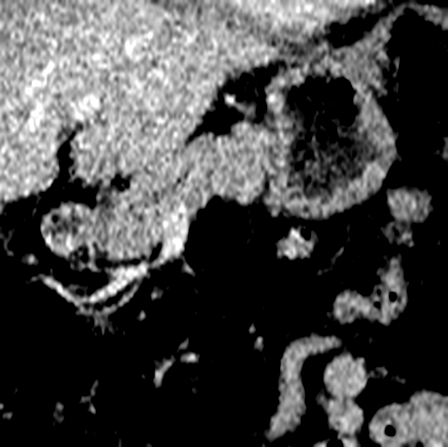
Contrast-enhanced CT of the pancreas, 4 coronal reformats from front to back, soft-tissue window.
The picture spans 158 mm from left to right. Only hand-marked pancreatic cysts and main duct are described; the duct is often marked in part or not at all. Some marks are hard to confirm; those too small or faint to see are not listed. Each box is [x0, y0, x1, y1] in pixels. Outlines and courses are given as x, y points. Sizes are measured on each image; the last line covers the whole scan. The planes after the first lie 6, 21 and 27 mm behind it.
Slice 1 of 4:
This plane does not pass through a cyst. The main pancreatic duct meets this plane in two places, about 3 mm wide. Course of the first duct segment: 155,200 173,186 190,166. Position of the second duct segment: (251, 161).
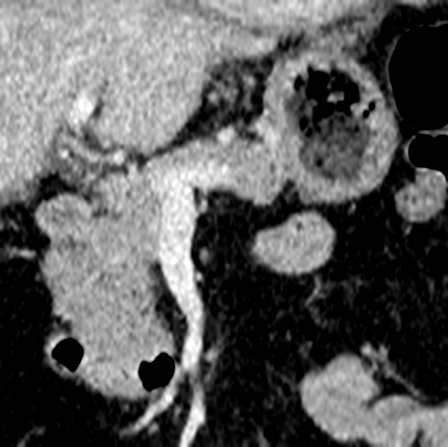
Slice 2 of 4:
No pancreatic cyst is seen on this plane. The main pancreatic duct is cut across, about 2 mm in diameter. Main duct at (271, 167).
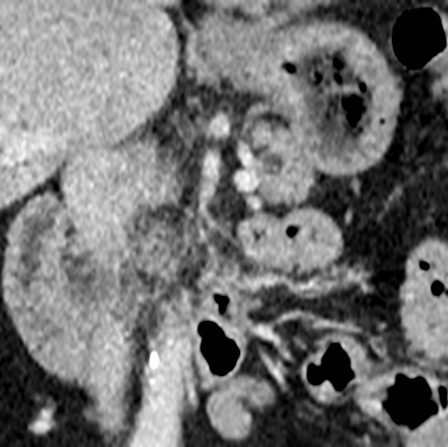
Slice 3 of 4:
A cystic lesion is seen in the pancreas; it measures about 10 x 8 mm here. It measures about 10 HU. The main pancreatic duct is cut across, about 2 mm wide. Outline of the cyst: 266,149 276,152 281,156 282,168 277,174 267,173 261,161 258,159. Main duct at (290, 169).
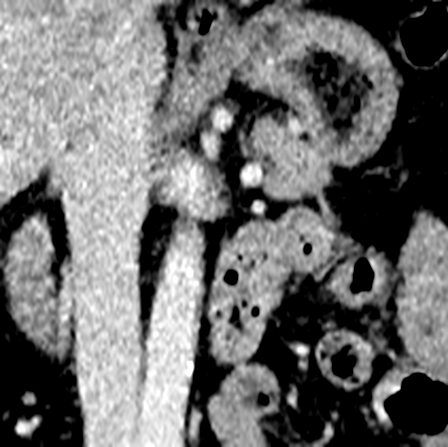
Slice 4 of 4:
The main pancreatic duct is cut across, about 2 mm wide. Position of the main duct: (304, 166).
IMPRESSION: One cystic lesion in the pancreas, 12 mm. Main pancreatic duct up to about 3 mm.